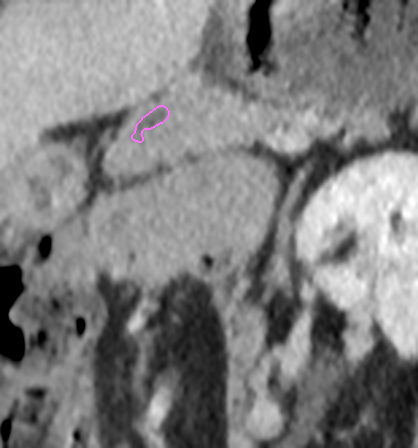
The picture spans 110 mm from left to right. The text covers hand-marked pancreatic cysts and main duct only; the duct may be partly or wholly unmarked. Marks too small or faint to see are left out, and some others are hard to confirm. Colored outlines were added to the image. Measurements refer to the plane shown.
Abdominal CT, portal venous phase, sagittal reformatted image, 2 mm slab, soft-tissue window.
The structure outlined in pink is the main pancreatic duct. This plane does not pass through a cyst. The main pancreatic duct runs in this plane for about 12 mm, about 4 mm in caliber.